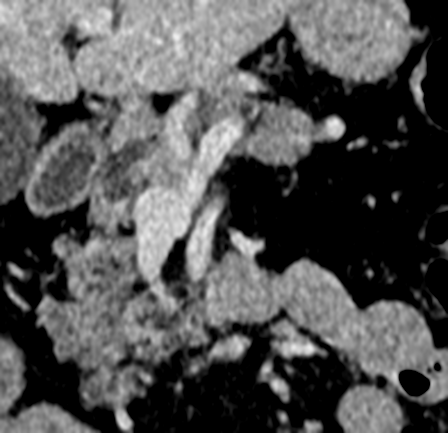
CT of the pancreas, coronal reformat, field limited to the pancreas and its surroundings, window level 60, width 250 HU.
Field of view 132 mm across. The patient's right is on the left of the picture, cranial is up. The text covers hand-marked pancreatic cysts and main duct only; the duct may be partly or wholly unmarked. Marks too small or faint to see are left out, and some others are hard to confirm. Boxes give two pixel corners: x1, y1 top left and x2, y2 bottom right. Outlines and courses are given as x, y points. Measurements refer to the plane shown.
On this image: There is a pancreatic cystic lesion, measuring about 2.0 x 1.2 cm on this plane. Its attenuation is about 10 HU. Outline of the cyst: 132,141 139,141 144,146 142,159 128,171 133,188 129,194 122,199 112,203 103,194 102,185 97,177 97,172 106,160 115,158 121,149.
Conclusion: Cystic lesion in the pancreas.